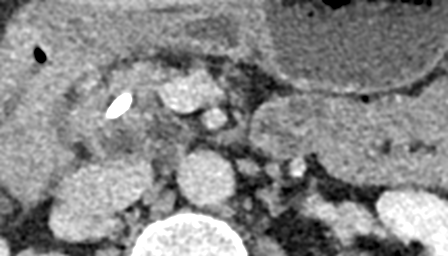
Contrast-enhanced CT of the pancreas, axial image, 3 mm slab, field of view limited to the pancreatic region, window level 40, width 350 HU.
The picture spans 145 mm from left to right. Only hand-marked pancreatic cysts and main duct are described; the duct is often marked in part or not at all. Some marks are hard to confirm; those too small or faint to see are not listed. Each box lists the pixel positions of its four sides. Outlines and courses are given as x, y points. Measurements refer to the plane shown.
- Cysts: One pancreatic cystic lesion appears as two separate parts on this slice. From left to right on the picture: The first measures about 13 by 10 mm. The second is about 1.2 x 1.1 cm.
- Measurements: The attenuation of the first is about 15 HU; the surrounding tissue measures about 80 HU. The attenuation of the second is about 5 HU.
- Position: First part: left=101, top=129, right=140, bottom=158. Position of the second part: left=146, top=116, right=180, bottom=149.
- Impression: Pancreatic cystic lesion.